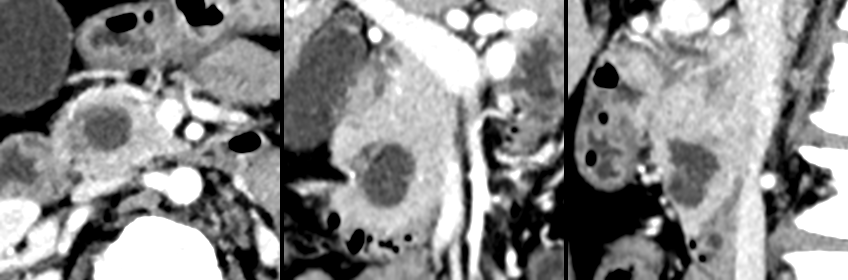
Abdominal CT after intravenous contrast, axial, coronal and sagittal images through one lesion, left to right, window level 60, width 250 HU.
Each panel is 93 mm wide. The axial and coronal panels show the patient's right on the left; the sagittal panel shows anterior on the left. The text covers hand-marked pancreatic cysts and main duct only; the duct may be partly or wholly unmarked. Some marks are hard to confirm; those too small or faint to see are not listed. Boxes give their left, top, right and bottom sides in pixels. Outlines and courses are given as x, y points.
All three panels show a cyst in the pancreas. On these planes it measures about 19 mm transverse, 17 mm anteroposterior and 24 mm craniocaudal. Its volume is about 3.3 mL. It measures about 20 HU, against about 125 HU in the tissue around it. Position of the cyst on the axial panel: left=83, top=106, right=130, bottom=150. Cyst on the coronal panel at left=358, top=144, right=415, bottom=208. Cyst on the sagittal panel: left=669, top=138, right=718, bottom=209.